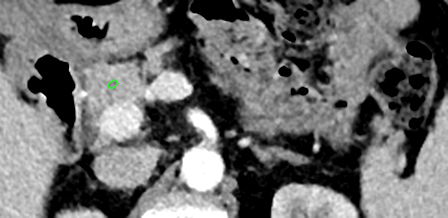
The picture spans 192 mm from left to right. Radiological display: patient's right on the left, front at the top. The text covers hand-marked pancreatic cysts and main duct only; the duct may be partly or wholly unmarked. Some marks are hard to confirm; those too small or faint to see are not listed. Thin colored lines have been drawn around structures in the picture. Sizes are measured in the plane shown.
Portal venous CT of the pancreas, transverse slice, 3 mm slab, soft-tissue window.
The green outline marks the main pancreatic duct. No pancreatic cyst is seen on this slice. The main duct crosses this plane, about 3 mm in diameter.